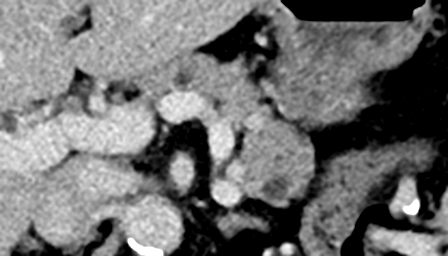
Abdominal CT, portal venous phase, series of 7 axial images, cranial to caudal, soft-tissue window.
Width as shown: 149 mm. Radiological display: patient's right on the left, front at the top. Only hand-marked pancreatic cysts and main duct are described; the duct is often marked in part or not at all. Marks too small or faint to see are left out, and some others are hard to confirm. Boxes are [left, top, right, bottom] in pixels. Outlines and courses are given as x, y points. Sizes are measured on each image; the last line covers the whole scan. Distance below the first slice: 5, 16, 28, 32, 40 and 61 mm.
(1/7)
Pancreatic cyst, about 9 by 6 mm in this plane. Cyst at [262, 175, 286, 195].
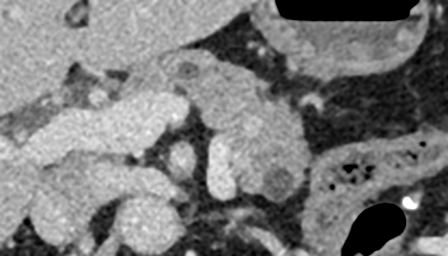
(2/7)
There are two pancreatic cysts in view. They are listed from left to right on the picture. The first is about 8 by 7 mm. The second is about 11 mm. The first measures about 10 HU, against about 80 HU in the tissue around it. First cyst: [178, 61, 198, 79]. Second cyst: [263, 167, 294, 199].
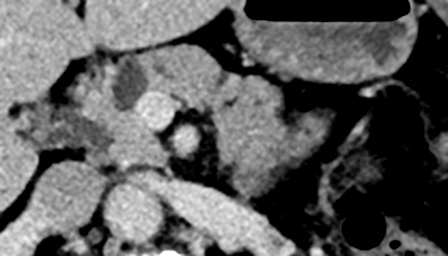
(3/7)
Pancreatic cyst, about 1.9 x 1.2 cm in this plane. It measures about 10 HU. The main pancreatic duct is cut across, about 3 mm in diameter. Cyst: [112, 57, 147, 111]. Main duct at (158, 68).
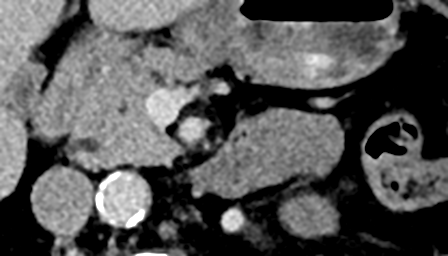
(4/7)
No pancreatic cyst is seen on this slice. The main duct crosses this plane, about 3 mm in caliber. Main duct at (122, 109).
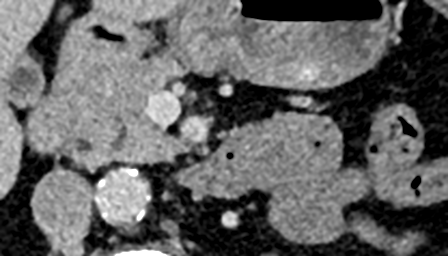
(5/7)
This slice does not pass through a cyst. A 12 mm stretch of the main pancreatic duct lies in the plane, about 4 mm in caliber. Course of the main duct: 116,146 120,121.
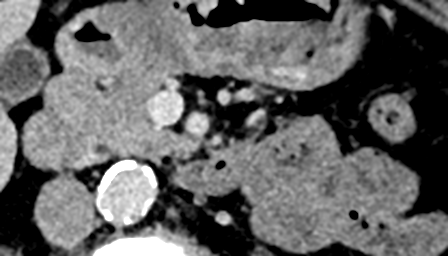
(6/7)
This slice does not pass through a cyst. The main duct crosses this plane, about 3 mm in caliber. Main duct at (100, 148).
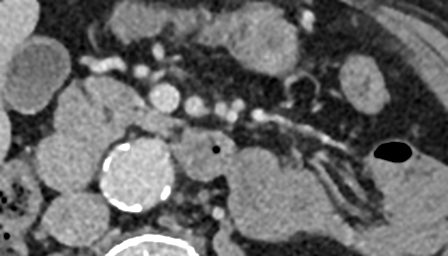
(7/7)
Pancreatic cyst, about 6 x 3 mm in this plane. Position of the cyst: [103, 106, 112, 122].
Conclusion: Largest pancreatic cyst up to 19 mm. Main pancreatic duct up to about 4 mm.